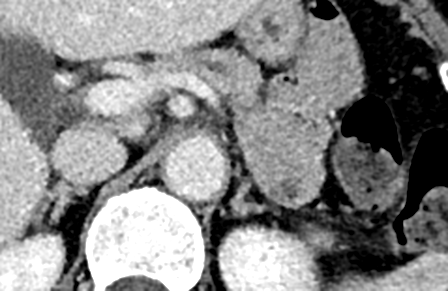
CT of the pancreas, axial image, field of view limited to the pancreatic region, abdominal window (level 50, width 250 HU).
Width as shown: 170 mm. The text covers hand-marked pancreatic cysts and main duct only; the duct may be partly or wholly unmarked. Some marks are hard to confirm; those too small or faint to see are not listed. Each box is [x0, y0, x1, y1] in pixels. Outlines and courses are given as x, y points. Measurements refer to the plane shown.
On this image: No pancreatic cyst is seen on this slice. A 12 mm stretch of the main pancreatic duct lies in the plane, about 4 mm wide. Course of the main duct: 201,62 222,68.
Summary: Main duct up to about 4 mm wide where seen.